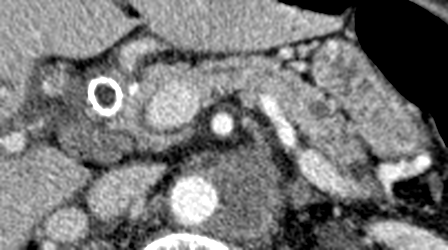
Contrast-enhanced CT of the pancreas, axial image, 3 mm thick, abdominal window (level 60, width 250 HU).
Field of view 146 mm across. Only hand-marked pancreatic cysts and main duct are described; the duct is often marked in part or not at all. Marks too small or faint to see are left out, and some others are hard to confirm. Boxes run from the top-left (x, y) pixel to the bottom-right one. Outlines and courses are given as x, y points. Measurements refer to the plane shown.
FINDINGS: This slice shows two cystic lesions in the pancreas. From left to right on the picture: The first measures about 7 by 5 mm. The second is about 6 by 5 mm. The distance from the first to the main pancreatic duct is about 6 mm. The main duct is cut in two separate segments on this slice, about 2 mm in diameter. First cyst: (310, 103) to (329, 117). Second cyst: (349, 163) to (365, 179). Course of the first duct segment: 215,71 233,69. Second duct segment: (291, 85).
Conclusion: Two pancreatic cysts in this view. Main pancreatic duct up to about 2 mm in this view.